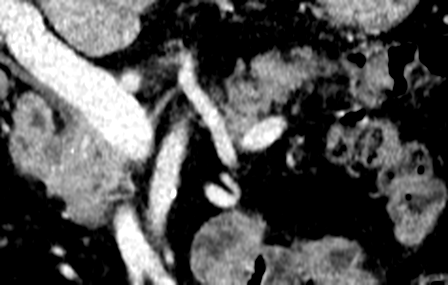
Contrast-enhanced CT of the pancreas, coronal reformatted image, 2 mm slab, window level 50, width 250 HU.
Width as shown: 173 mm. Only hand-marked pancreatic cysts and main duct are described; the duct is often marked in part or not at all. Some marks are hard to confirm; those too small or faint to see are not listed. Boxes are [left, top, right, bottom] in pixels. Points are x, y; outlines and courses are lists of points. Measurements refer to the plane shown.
- Cysts: This plane does not pass through a cyst.
- Main duct: The main duct crosses this plane, about 2 mm in caliber.
- Position: Main duct at (97, 155).
- Impression: Main pancreatic duct up to about 2 mm in this view.